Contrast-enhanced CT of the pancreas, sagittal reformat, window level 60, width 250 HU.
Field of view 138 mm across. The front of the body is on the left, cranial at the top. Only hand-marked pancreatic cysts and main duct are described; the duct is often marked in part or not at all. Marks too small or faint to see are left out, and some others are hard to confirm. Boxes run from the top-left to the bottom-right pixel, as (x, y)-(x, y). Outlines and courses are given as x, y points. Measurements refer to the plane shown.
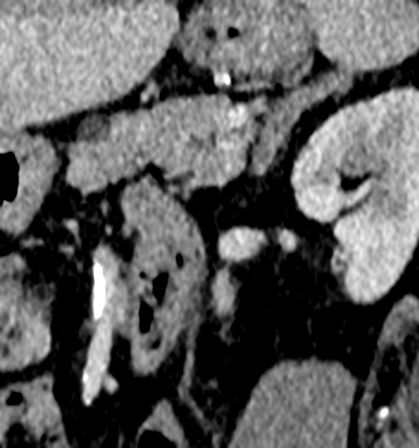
A cyst is seen in the pancreas; it measures about 11 by 9 mm here. Its attenuation is about 10 HU. It lies about 3 mm from the main duct. The main duct crosses this plane, about 2 mm in diameter. Outline of the cyst: (95, 114) (99, 115) (109, 126) (109, 132) (106, 137) (97, 143) (82, 141) (78, 137) (81, 129) (81, 123) (83, 120). Position of the main duct: (96, 156).